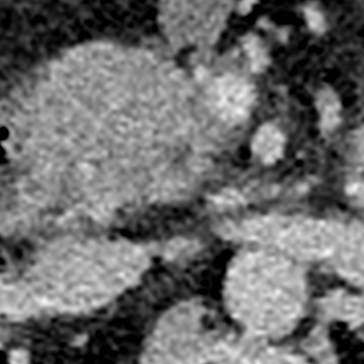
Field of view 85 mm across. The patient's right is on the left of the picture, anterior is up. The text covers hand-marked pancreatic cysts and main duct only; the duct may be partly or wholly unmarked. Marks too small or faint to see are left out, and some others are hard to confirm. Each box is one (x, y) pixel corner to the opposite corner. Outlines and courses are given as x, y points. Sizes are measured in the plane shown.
Portal venous phase CT of the upper abdomen, transverse slice, field limited to the pancreas and its surroundings, window level 50, width 300 HU.
- Cysts: A cyst is seen in the pancreas; it measures about 6 by 5 mm here.
- Position: Cyst at (171, 143) to (191, 164).
- Impression: Pancreatic cyst.